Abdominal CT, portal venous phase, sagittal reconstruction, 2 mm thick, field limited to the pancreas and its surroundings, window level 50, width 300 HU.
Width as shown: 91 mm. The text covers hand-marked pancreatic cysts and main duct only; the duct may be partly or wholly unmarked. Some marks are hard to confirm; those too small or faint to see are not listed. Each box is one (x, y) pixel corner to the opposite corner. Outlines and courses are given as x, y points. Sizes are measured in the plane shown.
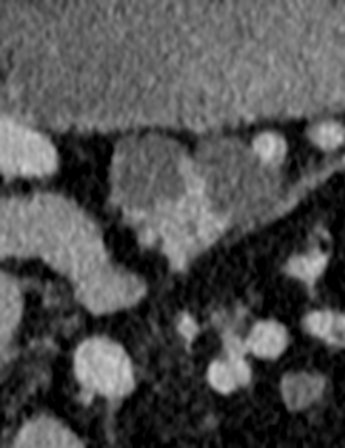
Findings: A single pancreatic lesion appears as two separate cystic areas that join on other planes. From left to right on the picture: The first is about 25 x 21 mm. The second is about 27 x 21 mm. The first measures about 5 HU. The attenuation of the second is about 10 HU. First part: (109, 135) to (184, 211). Second part: (194, 137) to (283, 232).
Impression: Pancreatic cyst.